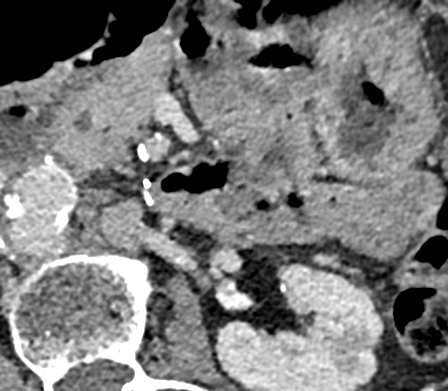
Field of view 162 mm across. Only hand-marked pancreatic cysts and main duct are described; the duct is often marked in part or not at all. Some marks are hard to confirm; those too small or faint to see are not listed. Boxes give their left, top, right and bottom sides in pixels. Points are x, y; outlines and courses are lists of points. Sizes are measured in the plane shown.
Contrast-enhanced CT of the pancreas, transverse slice, abdominal window (level 40, width 350 HU).
No pancreatic cyst is seen on this slice. The main pancreatic duct is cut across, about 3 mm in caliber. Main duct: (106, 130).